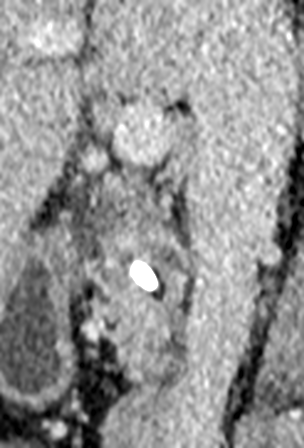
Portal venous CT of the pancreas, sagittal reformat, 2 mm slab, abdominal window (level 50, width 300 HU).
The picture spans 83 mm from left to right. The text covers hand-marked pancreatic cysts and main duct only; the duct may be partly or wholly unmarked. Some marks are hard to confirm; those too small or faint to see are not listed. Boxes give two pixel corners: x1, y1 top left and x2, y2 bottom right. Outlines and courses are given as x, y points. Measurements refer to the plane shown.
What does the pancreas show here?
Pancreatic cyst, about 5 mm in this plane. Position of the cyst: x1=162 y1=251 x2=178 y2=264.